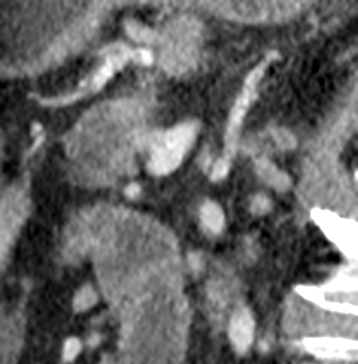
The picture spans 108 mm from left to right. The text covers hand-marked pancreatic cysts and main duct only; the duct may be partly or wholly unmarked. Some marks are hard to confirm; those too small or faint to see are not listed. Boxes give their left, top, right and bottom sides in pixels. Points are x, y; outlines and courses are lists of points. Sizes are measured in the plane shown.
Portal venous CT of the pancreas, sagittal reconstruction, 3 mm slab, field limited to the pancreas and its surroundings, soft-tissue window.
A cystic lesion is seen in the pancreas; it measures about 22 x 15 mm here. It measures about 25 HU. Cyst at left=64, top=119, right=120, bottom=185.